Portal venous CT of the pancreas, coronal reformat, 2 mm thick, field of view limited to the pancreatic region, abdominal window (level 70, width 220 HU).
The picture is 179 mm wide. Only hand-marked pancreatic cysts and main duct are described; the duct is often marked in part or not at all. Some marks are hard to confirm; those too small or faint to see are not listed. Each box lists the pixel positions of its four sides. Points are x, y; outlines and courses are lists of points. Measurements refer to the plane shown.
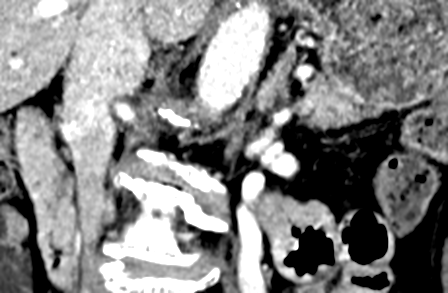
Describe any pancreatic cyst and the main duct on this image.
This plane does not pass through a cyst. The main duct crosses this plane, about 2 mm wide. Main duct at (332, 110).